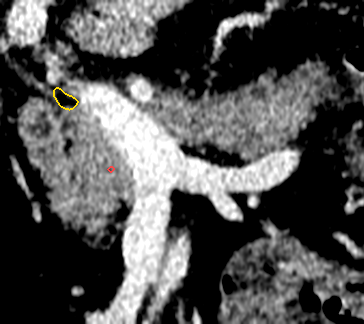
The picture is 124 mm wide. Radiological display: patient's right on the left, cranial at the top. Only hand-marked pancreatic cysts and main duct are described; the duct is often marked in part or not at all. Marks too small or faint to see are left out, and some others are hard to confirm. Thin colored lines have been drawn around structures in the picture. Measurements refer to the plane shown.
Contrast-enhanced CT of the pancreas, coronal reformatted image, field limited to the pancreas and its surroundings, soft-tissue window.
{"outlines": "The structure outlined in yellow is a cystic lesion of the pancreas.", "cysts": "A cystic lesion is seen in the pancreas; it measures about 9 x 4 mm here.", "impression": "Pancreatic cystic lesion, up to 9 mm."}